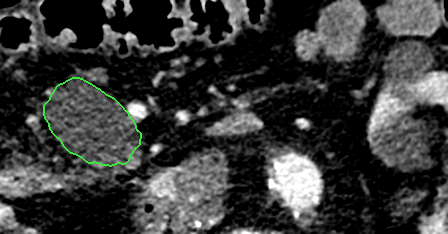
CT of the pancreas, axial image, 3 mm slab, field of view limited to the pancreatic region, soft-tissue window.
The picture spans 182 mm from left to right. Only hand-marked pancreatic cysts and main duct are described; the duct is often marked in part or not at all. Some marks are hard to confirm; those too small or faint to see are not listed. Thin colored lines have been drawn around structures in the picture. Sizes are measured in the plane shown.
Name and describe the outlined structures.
The structure outlined in green is a cystic lesion of the pancreas. This slice shows a cystic lesion in the pancreas, about 4.2 x 2.8 cm. It measures about 5 HU.